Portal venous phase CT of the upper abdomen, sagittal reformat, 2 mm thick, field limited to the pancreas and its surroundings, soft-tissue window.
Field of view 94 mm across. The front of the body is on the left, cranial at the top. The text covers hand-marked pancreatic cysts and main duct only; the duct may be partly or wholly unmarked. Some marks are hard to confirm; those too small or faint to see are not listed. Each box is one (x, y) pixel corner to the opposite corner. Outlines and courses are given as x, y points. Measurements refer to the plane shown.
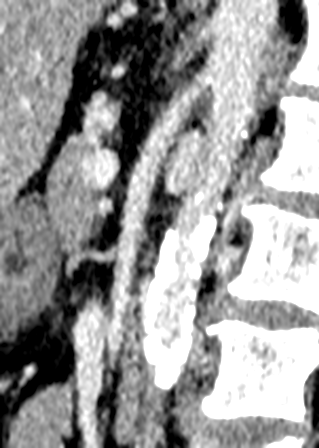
Description: No pancreatic cyst is seen on this plane. The main duct crosses this plane, about 2 mm wide. Main duct: (68, 184).
Summary: Main pancreatic duct up to about 2 mm in this view.